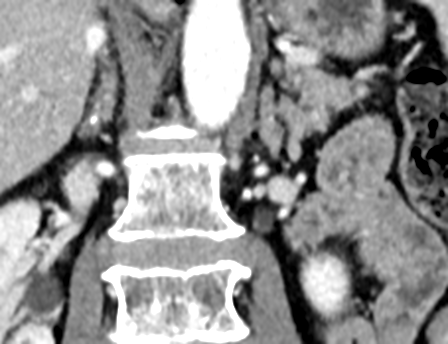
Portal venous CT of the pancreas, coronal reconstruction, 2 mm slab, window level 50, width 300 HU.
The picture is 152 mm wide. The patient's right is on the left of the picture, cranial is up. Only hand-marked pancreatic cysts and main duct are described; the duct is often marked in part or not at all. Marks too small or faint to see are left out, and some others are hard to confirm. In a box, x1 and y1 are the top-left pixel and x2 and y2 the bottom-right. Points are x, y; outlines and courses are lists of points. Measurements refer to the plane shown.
On this image: This plane does not pass through a cyst. The main duct crosses this plane, about 3 mm in caliber. Main duct: (306, 108).
Impression: Main duct up to about 3 mm wide where seen.